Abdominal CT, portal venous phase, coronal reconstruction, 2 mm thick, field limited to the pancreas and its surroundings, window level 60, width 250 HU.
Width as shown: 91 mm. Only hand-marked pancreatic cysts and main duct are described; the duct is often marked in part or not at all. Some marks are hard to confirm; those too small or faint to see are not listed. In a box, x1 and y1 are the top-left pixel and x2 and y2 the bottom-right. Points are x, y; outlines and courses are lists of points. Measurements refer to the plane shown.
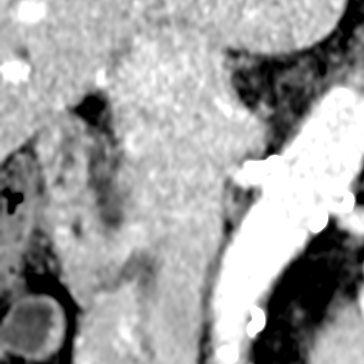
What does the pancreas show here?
There is a pancreatic cyst, measuring about 5 mm on this plane. Position of the cyst: x1=71 y1=217 x2=81 y2=237.